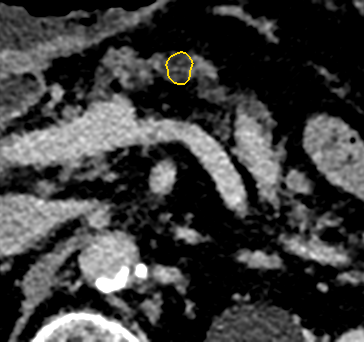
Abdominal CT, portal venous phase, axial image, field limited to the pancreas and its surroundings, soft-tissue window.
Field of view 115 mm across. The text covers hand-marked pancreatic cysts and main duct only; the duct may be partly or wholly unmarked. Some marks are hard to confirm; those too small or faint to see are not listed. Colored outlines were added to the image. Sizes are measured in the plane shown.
The structure outlined in yellow is a cystic lesion of the pancreas. Pancreatic cyst, about 10 by 7 mm in this plane. It measures about 0 HU.